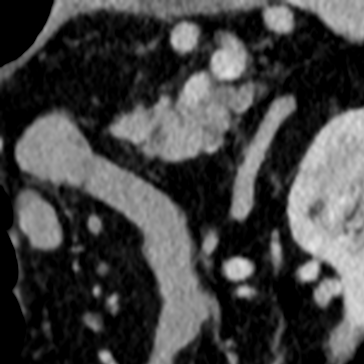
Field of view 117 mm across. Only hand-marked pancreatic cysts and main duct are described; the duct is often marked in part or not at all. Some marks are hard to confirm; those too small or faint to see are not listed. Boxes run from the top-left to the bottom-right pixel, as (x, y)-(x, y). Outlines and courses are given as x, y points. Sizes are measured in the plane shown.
Abdominal CT, portal venous phase, sagittal reconstruction, 2 mm thick, field limited to the pancreas and its surroundings, window level 50, width 300 HU.
- Cysts: Pancreatic cyst, about 8 by 6 mm in this plane.
- Position: Position of the cyst: (148, 123)-(166, 145).
- Impression: Cyst in the pancreas.